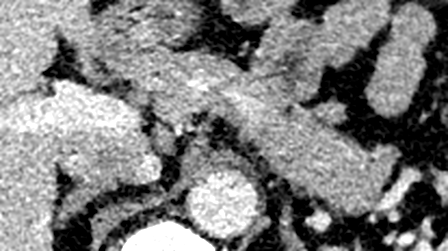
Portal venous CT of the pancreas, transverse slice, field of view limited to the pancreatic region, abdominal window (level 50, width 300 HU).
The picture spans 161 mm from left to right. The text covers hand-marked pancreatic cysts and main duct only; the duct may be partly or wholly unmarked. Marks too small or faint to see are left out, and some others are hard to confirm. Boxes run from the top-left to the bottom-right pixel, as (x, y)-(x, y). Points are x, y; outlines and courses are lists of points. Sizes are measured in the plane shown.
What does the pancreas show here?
A cyst is seen in the pancreas; it measures about 4 mm here. Cyst: (287, 111).